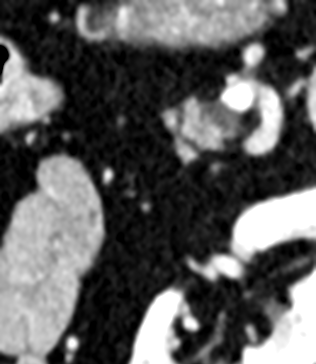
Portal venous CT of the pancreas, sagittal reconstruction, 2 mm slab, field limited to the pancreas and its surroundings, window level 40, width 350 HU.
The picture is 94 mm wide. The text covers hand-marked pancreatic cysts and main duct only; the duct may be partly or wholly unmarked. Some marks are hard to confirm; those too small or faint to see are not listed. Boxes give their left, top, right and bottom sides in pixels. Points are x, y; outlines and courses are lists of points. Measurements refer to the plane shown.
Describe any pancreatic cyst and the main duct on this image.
Pancreatic cystic lesion, about 12 x 7 mm in this plane. It measures about 10 HU. Cyst at left=202, top=103, right=237, bottom=132.